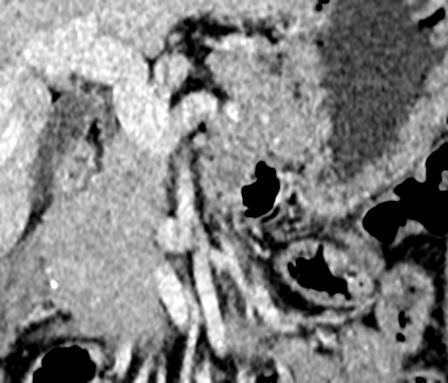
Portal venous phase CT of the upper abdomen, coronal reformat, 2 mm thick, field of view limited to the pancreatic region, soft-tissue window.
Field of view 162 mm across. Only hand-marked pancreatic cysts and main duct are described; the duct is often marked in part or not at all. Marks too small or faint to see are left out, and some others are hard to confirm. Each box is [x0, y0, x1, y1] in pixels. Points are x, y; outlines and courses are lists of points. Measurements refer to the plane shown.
Pancreatic cystic lesion, about 4 mm in this plane. Position of the cyst: (128, 175).